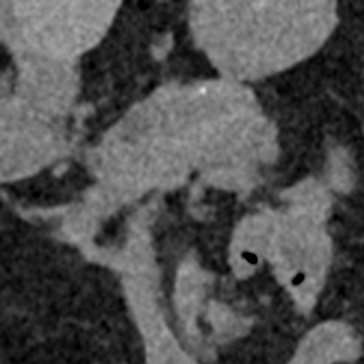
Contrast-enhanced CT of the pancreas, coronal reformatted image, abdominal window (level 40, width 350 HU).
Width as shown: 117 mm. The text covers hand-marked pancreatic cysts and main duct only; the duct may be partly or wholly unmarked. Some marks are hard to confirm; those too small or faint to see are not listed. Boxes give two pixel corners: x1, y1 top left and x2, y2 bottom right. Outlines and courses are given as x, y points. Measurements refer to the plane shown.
On this image: This plane shows a cyst in the pancreas, about 11 x 9 mm. Its attenuation is about 5 HU. Outline of the cyst: 134,114 138,116 148,126 148,128 145,135 141,136 135,143 131,144 121,141 118,138 118,134 122,129 124,120.
IMPRESSION: Pancreatic cyst.